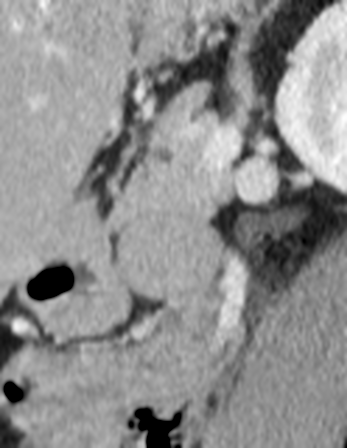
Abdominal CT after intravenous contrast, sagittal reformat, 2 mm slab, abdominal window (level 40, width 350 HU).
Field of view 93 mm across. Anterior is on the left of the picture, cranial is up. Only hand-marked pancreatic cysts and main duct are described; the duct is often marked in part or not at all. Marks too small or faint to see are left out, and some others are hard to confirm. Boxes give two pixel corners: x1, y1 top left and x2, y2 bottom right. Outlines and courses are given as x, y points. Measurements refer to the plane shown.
{"cysts": "This plane does not pass through a cyst.", "main duct": "The main duct crosses this plane, about 4 mm in caliber.", "position": "Position of the main duct: (164, 154).", "impression": "Main pancreatic duct up to about 4 mm in this view."}